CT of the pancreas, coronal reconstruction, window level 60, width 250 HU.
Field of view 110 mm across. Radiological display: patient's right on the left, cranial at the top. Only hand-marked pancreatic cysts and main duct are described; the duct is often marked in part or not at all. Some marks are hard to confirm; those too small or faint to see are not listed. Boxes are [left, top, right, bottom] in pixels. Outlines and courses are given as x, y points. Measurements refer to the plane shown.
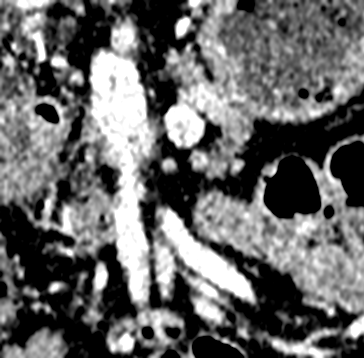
A cyst is seen in the pancreas; it measures about 9 x 7 mm here. It measures about 15 HU. Cyst at [71, 164, 95, 191].